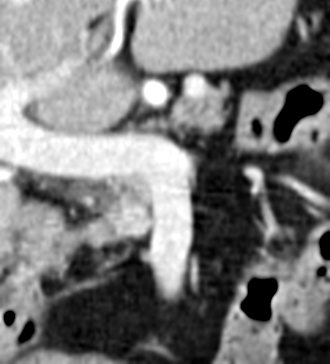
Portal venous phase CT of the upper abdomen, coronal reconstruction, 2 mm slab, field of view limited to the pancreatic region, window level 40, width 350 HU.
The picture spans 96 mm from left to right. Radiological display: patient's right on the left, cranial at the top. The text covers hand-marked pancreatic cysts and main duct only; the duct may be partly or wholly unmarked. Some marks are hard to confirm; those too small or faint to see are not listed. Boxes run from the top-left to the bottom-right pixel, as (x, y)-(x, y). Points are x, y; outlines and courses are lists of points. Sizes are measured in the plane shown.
Findings: The main pancreatic duct is cut across, about 2 mm wide. Position of the main duct: (205, 105).
Conclusion: Main duct up to about 2 mm wide where seen.